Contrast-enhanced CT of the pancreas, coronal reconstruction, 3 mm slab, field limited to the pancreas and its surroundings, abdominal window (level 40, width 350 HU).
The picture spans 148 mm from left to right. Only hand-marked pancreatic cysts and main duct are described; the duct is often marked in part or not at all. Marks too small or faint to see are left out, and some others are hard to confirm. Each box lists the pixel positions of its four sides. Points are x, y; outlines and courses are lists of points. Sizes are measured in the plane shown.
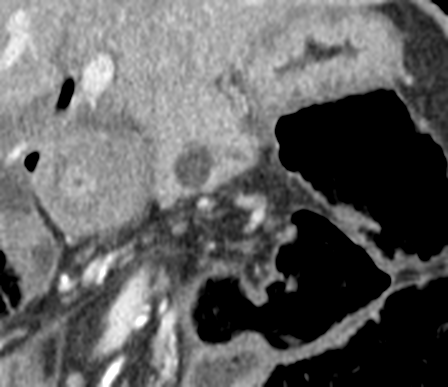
Pancreatic cystic lesion, about 16 by 12 mm in this plane. Its attenuation is about 10 HU; the surrounding tissue measures about 100 HU. It lies less than 1 mm from the main pancreatic duct on this image. The main duct is cut in two separate segments on this plane, about 3 mm in diameter. Outline of the cyst: (200, 145) (205, 146) (213, 158) (213, 164) (209, 174) (200, 186) (193, 189) (183, 187) (178, 182) (174, 170) (176, 158) (179, 154). Position of the first duct segment: (190, 144). Position of the second duct segment: (235, 153).